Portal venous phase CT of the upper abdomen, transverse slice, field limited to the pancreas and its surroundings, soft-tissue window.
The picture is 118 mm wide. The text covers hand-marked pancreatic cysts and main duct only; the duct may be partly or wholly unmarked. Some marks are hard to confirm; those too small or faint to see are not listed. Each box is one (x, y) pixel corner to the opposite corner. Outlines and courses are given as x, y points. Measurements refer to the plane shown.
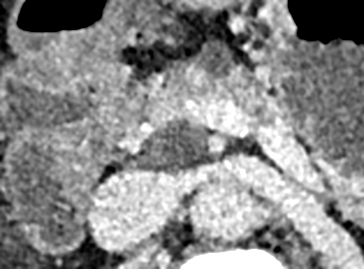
Findings: There are two pancreatic cystic lesions in view. From left to right on the picture: The first measures about 22 by 16 mm. The second is about 1.4 x 1.2 cm. The first measures about 10 HU, against about 135 HU in the tissue around it. The attenuation of the second is about 5 HU. First cyst at (146, 118) to (206, 171). Position of the second cyst: (195, 39) to (232, 78).
IMPRESSION: Two cystic lesions of the pancreas on this image.